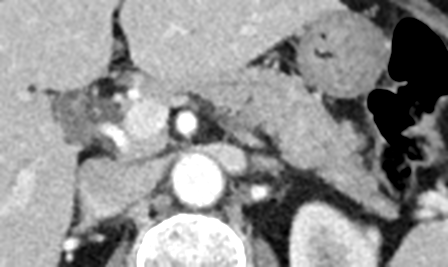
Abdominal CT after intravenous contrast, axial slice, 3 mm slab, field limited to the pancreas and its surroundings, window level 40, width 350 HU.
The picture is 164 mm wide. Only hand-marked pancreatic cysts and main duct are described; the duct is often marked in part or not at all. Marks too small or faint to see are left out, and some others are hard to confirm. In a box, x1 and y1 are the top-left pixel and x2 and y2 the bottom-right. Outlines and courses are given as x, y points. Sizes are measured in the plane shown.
Findings: This slice does not pass through a cyst. The main pancreatic duct meets this plane in three places, about 3 mm in caliber. Position of the first duct segment: (233, 84). Position of the second duct segment: (311, 131). Third duct segment at (325, 145).
Conclusion: Main duct up to about 3 mm wide where seen.